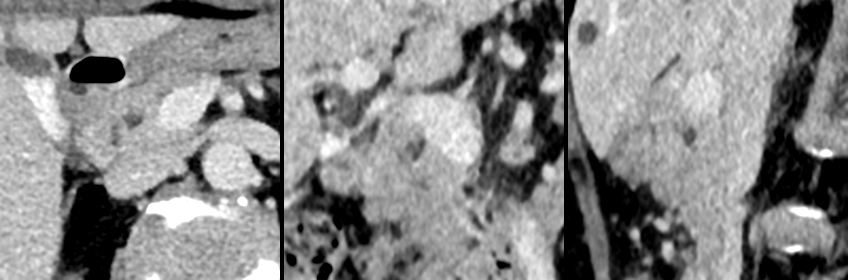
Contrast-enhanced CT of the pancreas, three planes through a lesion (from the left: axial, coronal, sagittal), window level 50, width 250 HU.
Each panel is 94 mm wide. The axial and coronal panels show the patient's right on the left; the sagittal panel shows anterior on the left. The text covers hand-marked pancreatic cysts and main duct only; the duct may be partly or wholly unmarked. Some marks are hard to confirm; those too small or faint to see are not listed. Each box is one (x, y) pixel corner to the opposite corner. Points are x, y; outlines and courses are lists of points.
{"lesion": "Pancreatic cyst, seen in three planes. Dimensions on these planes: 5 (transverse) x 4 (AP) x 7 (craniocaudal) mm. One further cyst is also in view.", "position": "Position of the cyst on the axial panel: (126, 115) to (141, 127). Position of the cyst on the coronal panel: (408, 139) to (423, 158). Position of the cyst on the sagittal panel: (683, 126) to (695, 144).", "impression": "Pancreatic cyst, up to 7 mm."}